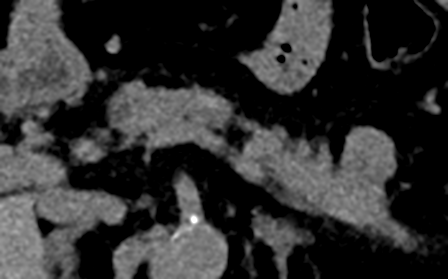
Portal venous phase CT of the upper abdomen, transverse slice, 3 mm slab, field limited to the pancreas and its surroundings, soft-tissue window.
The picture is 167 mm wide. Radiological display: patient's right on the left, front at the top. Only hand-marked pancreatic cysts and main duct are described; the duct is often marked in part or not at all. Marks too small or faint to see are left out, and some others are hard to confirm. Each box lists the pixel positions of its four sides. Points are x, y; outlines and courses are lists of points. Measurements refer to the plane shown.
This slice shows a cyst in the pancreas, about 8 x 5 mm. Cyst: left=113, top=103, right=130, bottom=121.